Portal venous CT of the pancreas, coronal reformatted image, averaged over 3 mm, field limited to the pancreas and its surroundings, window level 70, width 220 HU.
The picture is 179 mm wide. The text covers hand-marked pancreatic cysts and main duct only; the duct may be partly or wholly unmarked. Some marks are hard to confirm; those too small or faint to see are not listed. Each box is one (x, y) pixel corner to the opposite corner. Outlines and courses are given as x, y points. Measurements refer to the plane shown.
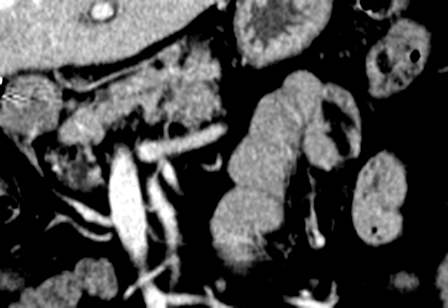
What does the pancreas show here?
There is a pancreatic cystic lesion, measuring about 5 mm on this plane. The distance from it to the main pancreatic duct is about 4 mm. The main pancreatic duct is cut across, about 3 mm in diameter. Cyst at (164, 88) to (174, 99). Main duct: (148, 90).